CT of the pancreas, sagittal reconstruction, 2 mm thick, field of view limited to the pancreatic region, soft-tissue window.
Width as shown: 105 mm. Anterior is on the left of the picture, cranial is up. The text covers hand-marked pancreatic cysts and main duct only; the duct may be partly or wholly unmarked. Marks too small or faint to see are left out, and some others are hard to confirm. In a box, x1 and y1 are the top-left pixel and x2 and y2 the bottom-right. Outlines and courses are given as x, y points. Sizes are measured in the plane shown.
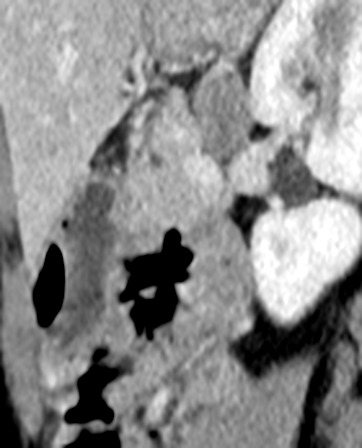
FINDINGS: This plane does not pass through a cyst. The main pancreatic duct meets this plane in two places, 3 to 14 mm in diameter. First duct segment at (154, 159). Second duct segment at (223, 106).
IMPRESSION: Main pancreatic duct up to about 14 mm in this view.